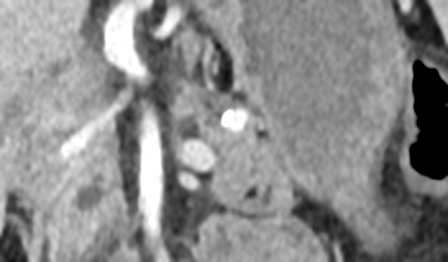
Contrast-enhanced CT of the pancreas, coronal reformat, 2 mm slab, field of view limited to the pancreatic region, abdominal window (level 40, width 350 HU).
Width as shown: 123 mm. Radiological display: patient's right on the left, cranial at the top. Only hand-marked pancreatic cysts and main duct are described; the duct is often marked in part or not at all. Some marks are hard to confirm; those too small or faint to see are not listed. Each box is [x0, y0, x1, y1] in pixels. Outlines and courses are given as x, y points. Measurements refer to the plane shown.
FINDINGS: Pancreatic cyst, about 11 x 7 mm in this plane. It measures about 25 HU, against about 110 HU in the tissue around it. Cyst at [72, 176, 102, 210].
Summary: Pancreatic cyst.